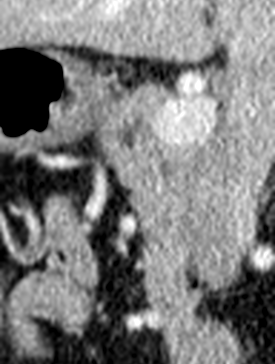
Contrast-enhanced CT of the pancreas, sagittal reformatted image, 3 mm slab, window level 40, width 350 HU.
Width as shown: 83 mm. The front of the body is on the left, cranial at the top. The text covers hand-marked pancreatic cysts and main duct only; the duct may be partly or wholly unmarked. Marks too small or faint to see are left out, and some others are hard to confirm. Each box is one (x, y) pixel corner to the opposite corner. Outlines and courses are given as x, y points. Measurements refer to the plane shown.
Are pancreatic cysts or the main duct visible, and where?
This plane shows two cysts in the pancreas. They are listed from left to right on the picture. The first is about 10 by 5 mm. The second measures about 5 mm. The edge of the first cyst runs through 135,120 139,121 139,125 134,137 133,145 130,149 121,144 122,141 119,132 123,127. Position of the second cyst: (159, 159) to (171, 174).